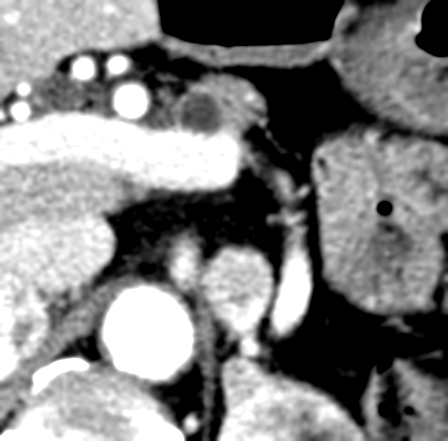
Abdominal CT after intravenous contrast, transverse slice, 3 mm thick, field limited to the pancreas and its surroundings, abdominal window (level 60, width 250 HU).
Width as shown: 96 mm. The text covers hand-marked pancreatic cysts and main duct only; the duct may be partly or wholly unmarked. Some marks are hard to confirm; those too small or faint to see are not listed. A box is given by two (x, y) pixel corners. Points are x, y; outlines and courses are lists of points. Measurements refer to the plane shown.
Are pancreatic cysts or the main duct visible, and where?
There is a pancreatic cystic lesion, measuring about 10 x 8 mm on this slice. It measures about 10 HU, against about 90 HU in the tissue around it. The edge of the cyst runs through (194, 93) (209, 95) (218, 106) (222, 122) (214, 131) (194, 130) (179, 120) (178, 111) (181, 105) (189, 95).